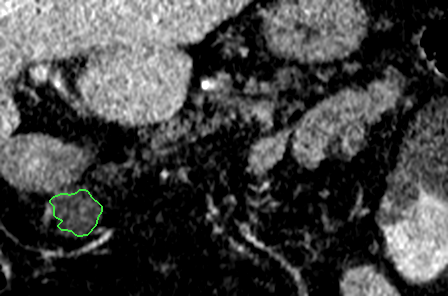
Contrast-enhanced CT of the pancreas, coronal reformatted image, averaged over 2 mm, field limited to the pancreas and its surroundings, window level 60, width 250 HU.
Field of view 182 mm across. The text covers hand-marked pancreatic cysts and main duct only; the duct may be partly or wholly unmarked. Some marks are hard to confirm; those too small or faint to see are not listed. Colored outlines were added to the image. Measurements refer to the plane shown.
{"outlines": "The structure outlined in green is a cystic lesion of the pancreas.", "cysts": "Pancreatic cyst, about 21 x 18 mm in this plane.", "impression": "Pancreatic cyst."}